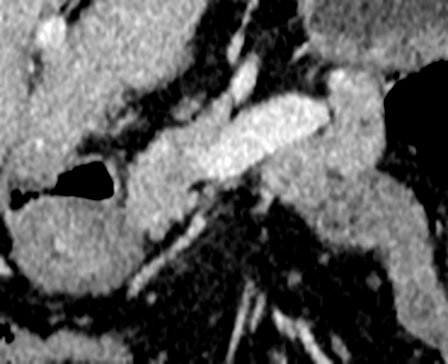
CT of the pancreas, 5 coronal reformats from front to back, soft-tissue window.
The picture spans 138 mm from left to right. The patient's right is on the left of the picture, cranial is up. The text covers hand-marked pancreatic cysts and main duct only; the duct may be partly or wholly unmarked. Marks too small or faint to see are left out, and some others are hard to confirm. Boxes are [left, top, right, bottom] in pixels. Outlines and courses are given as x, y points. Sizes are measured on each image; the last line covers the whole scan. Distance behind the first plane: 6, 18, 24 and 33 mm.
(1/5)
A cyst is seen in the pancreas; it measures about 4 mm here. The main pancreatic duct is cut across, about 2 mm in caliber. Cyst at (364, 123). Main duct: (172, 176).
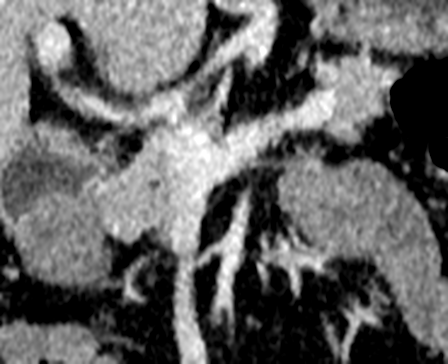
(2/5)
No pancreatic cyst is seen on this plane. The main pancreatic duct is cut across, about 3 mm wide. Main duct: (153, 185).
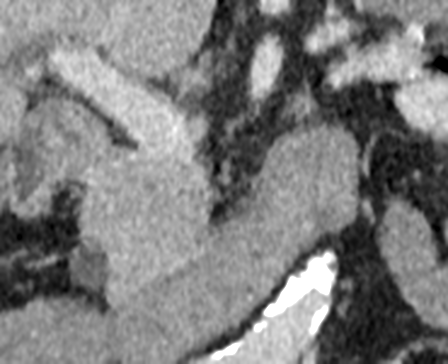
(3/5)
A cyst is seen in the pancreas; it measures about 1.4 x 1.2 cm here. The main duct crosses this plane, about 3 mm wide. Cyst: [70, 249, 108, 289]. Main duct: (151, 186).
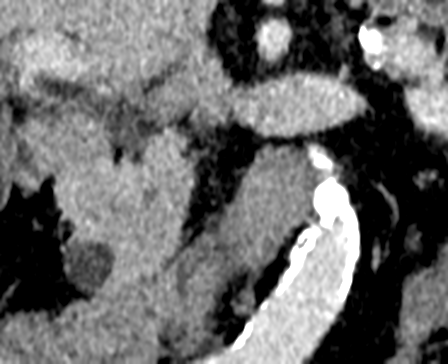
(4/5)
A cyst is seen in the pancreas; it measures about 17 by 16 mm here. It measures about 10 HU. Cyst at [64, 242, 115, 291].
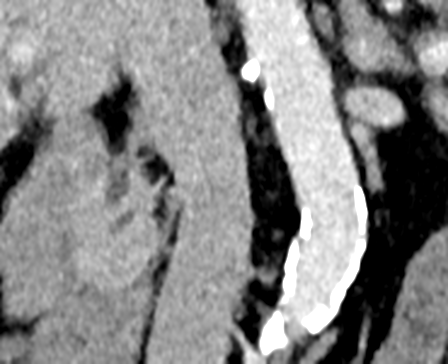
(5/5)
The main pancreatic duct is cut across, about 3 mm in caliber. Main duct: (126, 218).
Impression: Two pancreatic cysts; the largest measures up to 20 mm. Main pancreatic duct up to about 3 mm.